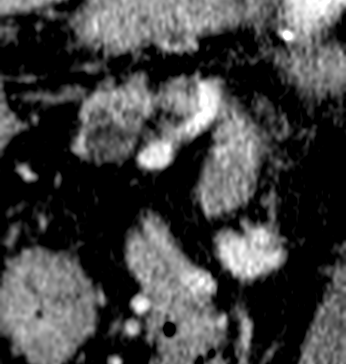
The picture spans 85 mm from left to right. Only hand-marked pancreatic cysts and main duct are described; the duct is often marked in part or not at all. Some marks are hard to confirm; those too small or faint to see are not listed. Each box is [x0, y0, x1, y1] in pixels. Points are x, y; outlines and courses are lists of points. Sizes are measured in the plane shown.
Abdominal CT, portal venous phase, sagittal reconstruction, 2 mm thick, abdominal window (level 60, width 250 HU).
{"cysts": "A cystic lesion is seen in the pancreas; it measures about 11 x 8 mm here.", "measurements": "It measures about 0 HU.", "main duct": "The main duct crosses this plane, about 3 mm wide.", "position": "Outline of the cyst: 111,122 129,134 129,139 116,152 100,149 87,139 88,133 96,125. Position of the main duct: (99, 114).", "impression": "Cystic lesion in the pancreas. Main pancreatic duct up to about 3 mm in this view."}